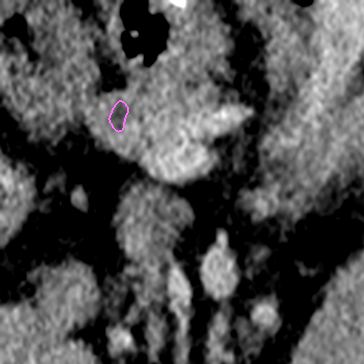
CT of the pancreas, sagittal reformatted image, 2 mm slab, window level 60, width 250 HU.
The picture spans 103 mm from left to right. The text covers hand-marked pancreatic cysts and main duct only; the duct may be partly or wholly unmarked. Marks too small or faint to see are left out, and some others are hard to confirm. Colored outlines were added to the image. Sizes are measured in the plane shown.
{"outlines": "The structure outlined in pink is a cystic lesion of the pancreas.", "cysts": "A cyst is seen in the pancreas; it measures about 8 by 4 mm here.", "impression": "Pancreatic cyst, up to 8 mm."}